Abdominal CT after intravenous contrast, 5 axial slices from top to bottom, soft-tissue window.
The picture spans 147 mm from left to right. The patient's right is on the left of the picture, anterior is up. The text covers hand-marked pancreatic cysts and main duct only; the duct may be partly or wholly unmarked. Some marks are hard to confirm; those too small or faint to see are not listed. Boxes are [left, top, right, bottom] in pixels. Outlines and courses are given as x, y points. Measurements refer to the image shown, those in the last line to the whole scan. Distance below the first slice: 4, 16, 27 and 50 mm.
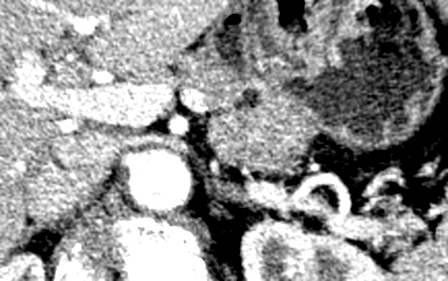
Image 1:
Pancreatic cystic lesion, about 9 x 6 mm in this plane. The main duct crosses this plane, about 3 mm wide. Outline of the cyst: 249,88 254,89 257,92 257,103 254,106 237,108 235,106 236,102 242,98 243,92. Main duct: (174, 68).
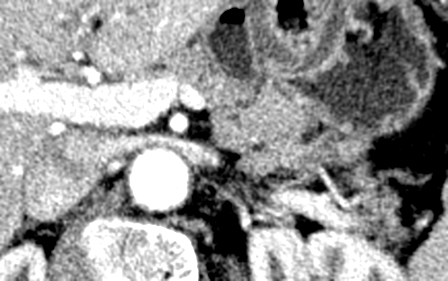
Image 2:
There is a pancreatic cystic lesion, measuring about 5 mm on this slice. The main duct crosses this plane, about 3 mm wide. Cyst: (244, 104). Main duct at (157, 66).
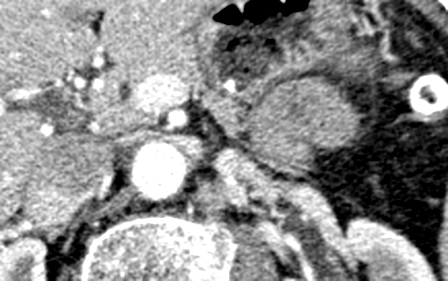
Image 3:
No pancreatic cyst is seen on this slice. The main duct crosses this plane, about 4 mm in caliber. Main duct: (124, 91).
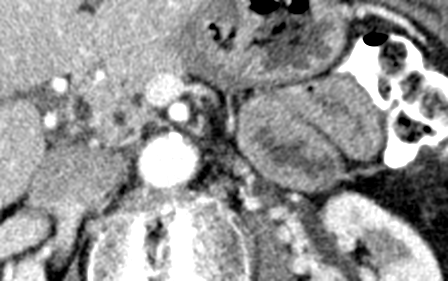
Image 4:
This slice shows a cystic lesion in the pancreas, about 5 mm. The main pancreatic duct is cut across, about 4 mm wide. Cyst at (137, 98). Main duct at (119, 117).
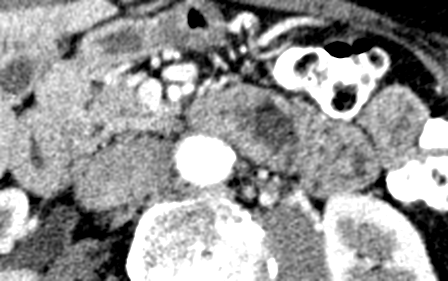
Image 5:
This slice does not pass through a cyst. The main pancreatic duct is cut across, about 3 mm wide. Main duct: (98, 128).
Summary: Two pancreatic cysts; the largest measures up to 13 mm. Main pancreatic duct up to about 4 mm.